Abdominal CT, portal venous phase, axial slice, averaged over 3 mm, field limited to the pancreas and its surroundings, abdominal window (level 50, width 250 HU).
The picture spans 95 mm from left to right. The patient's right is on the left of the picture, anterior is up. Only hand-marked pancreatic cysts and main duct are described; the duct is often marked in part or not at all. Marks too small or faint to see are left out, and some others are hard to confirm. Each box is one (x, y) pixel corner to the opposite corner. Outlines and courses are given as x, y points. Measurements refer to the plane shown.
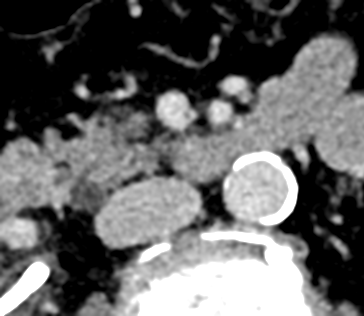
On this image: A cystic lesion is seen in the pancreas; it measures about 10 x 8 mm here. Its attenuation is about 10 HU. The edge of the cyst runs through 81,182 94,183 101,188 101,198 92,209 75,210 70,206 70,188.
IMPRESSION: 10 mm cystic lesion in the pancreas.